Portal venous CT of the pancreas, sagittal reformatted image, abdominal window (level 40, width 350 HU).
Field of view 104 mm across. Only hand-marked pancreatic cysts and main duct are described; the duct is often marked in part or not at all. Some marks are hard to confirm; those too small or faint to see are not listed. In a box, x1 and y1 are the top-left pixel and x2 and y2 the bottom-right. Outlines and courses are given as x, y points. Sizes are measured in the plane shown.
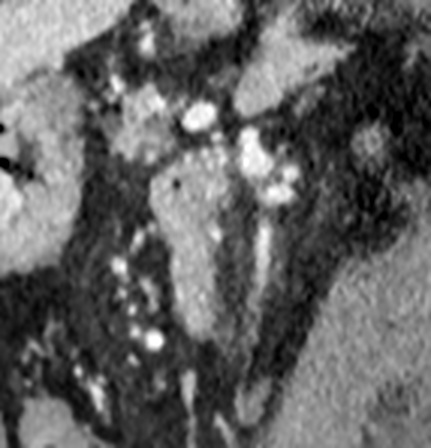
Description: This plane shows two cysts in the pancreas. They are listed from left to right on the picture. The first is about 6 x 5 mm. The second is about 4 mm. First cyst: x1=99 y1=115 x2=123 y2=134. Position of the second cyst: (153, 120).
Impression: Two pancreatic cysts in this view.